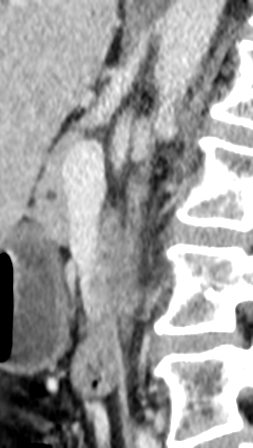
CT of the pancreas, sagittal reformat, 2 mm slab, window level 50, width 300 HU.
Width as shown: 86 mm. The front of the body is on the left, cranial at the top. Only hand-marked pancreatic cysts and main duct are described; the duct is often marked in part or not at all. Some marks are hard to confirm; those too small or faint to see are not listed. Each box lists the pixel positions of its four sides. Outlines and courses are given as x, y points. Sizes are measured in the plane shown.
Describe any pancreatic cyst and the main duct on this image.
No pancreatic cyst is seen on this plane. The main pancreatic duct is cut across, about 3 mm in caliber. Main duct: (50, 195).